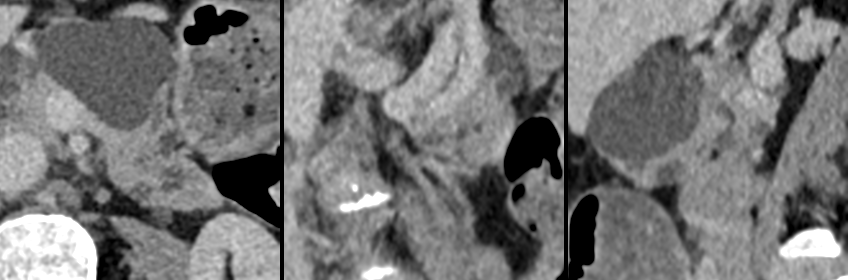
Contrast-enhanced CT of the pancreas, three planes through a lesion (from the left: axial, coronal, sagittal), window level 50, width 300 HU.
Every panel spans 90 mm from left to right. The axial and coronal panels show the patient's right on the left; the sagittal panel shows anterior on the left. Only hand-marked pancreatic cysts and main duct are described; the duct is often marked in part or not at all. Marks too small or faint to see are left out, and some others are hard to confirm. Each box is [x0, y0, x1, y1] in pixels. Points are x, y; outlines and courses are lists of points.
Description: All three panels show a cyst in the pancreas. On these planes it measures about 7 mm transverse, 6 mm anteroposterior and 4 mm craniocaudal. Six further cysts are also in view. The main duct can be seen on the coronal and sagittal panels, about 4 mm in diameter. The lesion lies about 4 mm from the main pancreatic duct. Cyst on the axial panel at [130, 183, 150, 202]. Position of the cyst on the coronal panel: [423, 134, 442, 144]. Cyst on the sagittal panel at [751, 123, 770, 135].
Conclusion: 7 mm cyst in the pancreas.